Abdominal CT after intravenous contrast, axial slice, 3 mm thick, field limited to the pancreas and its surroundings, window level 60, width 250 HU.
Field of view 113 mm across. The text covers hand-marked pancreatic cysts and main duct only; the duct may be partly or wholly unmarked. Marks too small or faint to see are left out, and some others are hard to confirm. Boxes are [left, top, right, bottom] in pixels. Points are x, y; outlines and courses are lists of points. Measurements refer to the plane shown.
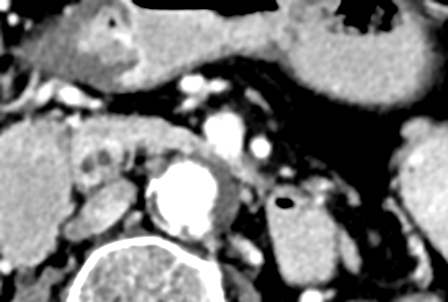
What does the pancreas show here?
No pancreatic cyst is seen on this slice. The main pancreatic duct is cut across, about 4 mm in diameter. Position of the main duct: (103, 158).